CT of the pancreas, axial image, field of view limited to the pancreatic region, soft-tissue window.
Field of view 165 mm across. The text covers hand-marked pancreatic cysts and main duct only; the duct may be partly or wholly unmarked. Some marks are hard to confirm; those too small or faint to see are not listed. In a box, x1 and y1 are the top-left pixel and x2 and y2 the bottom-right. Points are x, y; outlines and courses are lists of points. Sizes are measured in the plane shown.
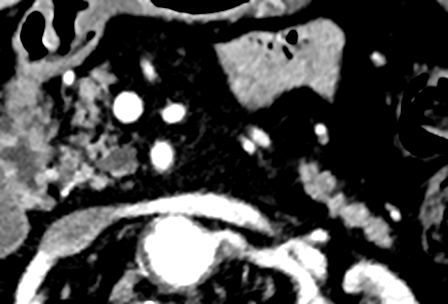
FINDINGS: Pancreatic cyst, about 14 x 8 mm in this plane. It measures about 15 HU. Cyst: x1=99 y1=145 x2=134 y2=169.
Summary: Cyst in the pancreas.